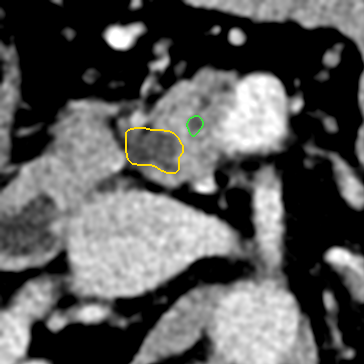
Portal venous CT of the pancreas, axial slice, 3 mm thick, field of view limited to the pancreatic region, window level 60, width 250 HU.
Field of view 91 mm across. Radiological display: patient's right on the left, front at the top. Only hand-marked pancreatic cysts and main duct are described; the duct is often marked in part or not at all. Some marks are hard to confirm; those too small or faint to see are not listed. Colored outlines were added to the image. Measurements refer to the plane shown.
The structure outlined in yellow is a cystic lesion of the pancreas. The green outline marks the main pancreatic duct. Pancreatic cystic lesion, about 16 by 10 mm in this plane. Its attenuation is about 20 HU; the surrounding tissue measures about 80 HU. The distance from it to the main pancreatic duct is about 4 mm. The main pancreatic duct is cut across, about 3 mm in caliber.